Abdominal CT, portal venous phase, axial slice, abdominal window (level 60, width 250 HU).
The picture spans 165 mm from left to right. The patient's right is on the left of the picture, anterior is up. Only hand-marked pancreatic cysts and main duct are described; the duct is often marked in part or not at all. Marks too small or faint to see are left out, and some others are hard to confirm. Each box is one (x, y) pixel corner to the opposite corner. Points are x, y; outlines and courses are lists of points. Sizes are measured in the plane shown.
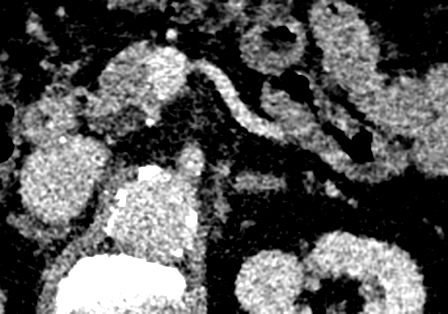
Description: A cyst is seen in the pancreas; it measures about 11 by 9 mm here. It measures about 0 HU. Cyst: (118, 104) to (146, 128).
Summary: Cyst in the pancreas.